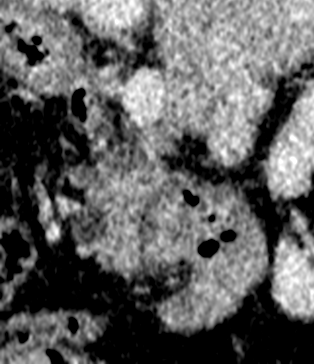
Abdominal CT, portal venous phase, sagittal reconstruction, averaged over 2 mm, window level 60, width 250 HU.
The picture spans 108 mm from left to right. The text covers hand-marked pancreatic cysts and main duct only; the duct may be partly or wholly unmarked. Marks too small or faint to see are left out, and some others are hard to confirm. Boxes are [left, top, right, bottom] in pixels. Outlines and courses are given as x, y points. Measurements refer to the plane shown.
- Cysts: This plane shows two cystic lesions in the pancreas. They are listed from left to right on the picture. The first measures about 13 x 12 mm. The second is about 13 x 8 mm.
- Measurements: The attenuation of the first is about 0 HU.
- Position: First cyst at [74, 208, 107, 243]. The edge of the second cyst runs through 143,214 160,225 151,234 153,239 145,242 143,244 143,249 141,250 139,247 143,238 143,234 139,231 139,221.
- Impression: Two pancreatic cysts in this view.